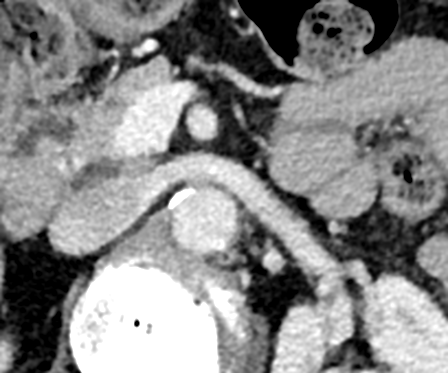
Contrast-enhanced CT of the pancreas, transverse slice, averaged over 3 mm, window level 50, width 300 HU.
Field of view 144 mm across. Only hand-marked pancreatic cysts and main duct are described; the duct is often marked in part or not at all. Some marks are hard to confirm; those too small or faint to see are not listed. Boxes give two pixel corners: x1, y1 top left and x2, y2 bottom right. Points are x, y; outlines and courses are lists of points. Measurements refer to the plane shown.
Findings: The main duct crosses this plane, about 3 mm in caliber. Main duct: (110, 102).
IMPRESSION: Main pancreatic duct up to about 3 mm in this view.